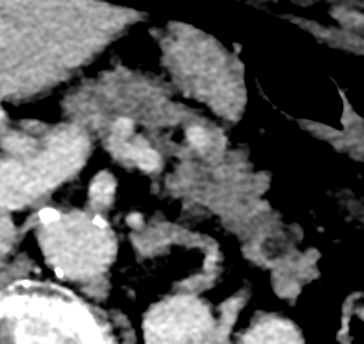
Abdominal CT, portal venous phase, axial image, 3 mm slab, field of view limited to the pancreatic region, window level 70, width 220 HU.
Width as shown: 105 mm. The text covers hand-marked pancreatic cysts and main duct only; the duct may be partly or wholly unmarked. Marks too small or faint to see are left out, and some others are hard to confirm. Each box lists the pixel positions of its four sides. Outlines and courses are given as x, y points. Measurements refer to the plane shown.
Findings: There is a pancreatic cyst, measuring about 8 by 7 mm on this slice. It measures about 5 HU, against about 45 HU in the tissue around it. Cyst: left=262, top=236, right=287, bottom=259.
IMPRESSION: Pancreatic cyst.